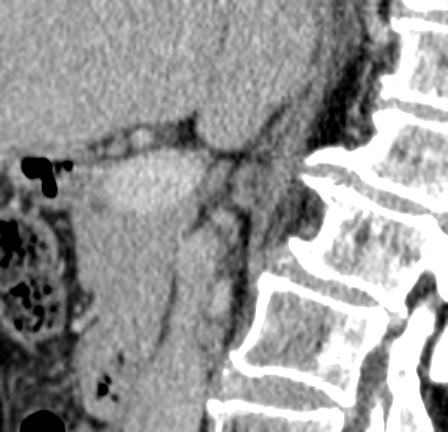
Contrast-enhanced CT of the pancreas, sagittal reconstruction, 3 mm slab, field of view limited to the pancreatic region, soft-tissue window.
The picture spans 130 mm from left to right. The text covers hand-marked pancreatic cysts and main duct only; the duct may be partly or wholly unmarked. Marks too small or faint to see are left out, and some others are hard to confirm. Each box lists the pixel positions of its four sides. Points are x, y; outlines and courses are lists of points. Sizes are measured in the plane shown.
Description: No pancreatic cyst is seen on this plane. The main duct crosses this plane, about 3 mm in diameter. Main duct at (97, 206).
Summary: Main pancreatic duct up to about 3 mm in this view.